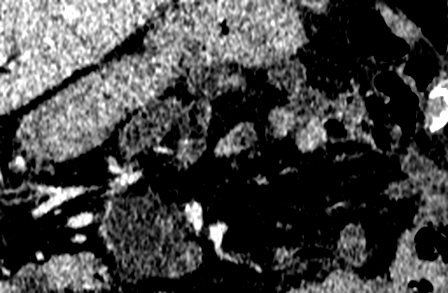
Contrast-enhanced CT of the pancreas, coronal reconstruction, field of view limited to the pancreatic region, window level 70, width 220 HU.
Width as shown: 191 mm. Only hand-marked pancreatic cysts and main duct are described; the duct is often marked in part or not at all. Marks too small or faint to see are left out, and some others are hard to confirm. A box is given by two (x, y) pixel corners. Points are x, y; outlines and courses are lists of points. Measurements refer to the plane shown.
- Cysts: Pancreatic cystic lesion, about 43 by 36 mm in this plane.
- Measurements: It measures about 5 HU.
- Position: Cyst: (103, 193)-(195, 283).
- Impression: Pancreatic cystic lesion, up to 43 mm.